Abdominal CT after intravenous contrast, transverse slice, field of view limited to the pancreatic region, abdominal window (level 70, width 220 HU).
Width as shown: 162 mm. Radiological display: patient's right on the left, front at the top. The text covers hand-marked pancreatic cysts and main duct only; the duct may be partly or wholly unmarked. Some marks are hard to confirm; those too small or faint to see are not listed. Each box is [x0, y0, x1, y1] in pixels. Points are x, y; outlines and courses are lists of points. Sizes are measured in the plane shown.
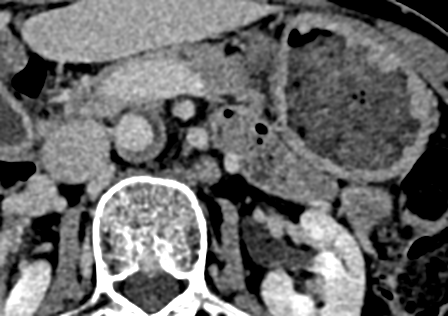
No pancreatic cyst is seen on this slice. The main duct crosses this plane, about 2 mm in caliber. Position of the main duct: (180, 55).